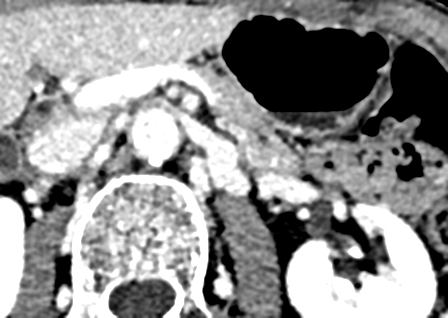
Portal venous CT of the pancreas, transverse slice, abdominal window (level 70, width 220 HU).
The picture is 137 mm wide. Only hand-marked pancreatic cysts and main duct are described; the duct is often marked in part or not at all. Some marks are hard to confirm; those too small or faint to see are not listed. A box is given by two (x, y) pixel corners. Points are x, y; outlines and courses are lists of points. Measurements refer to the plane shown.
Findings: No pancreatic cyst is seen on this slice. The main duct crosses this plane, about 2 mm in diameter. Position of the main duct: (263, 139).
Conclusion: Main duct up to about 2 mm wide where seen.